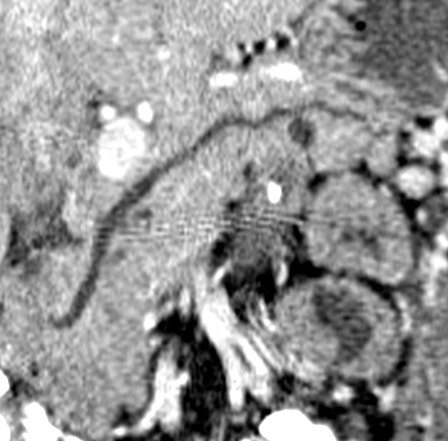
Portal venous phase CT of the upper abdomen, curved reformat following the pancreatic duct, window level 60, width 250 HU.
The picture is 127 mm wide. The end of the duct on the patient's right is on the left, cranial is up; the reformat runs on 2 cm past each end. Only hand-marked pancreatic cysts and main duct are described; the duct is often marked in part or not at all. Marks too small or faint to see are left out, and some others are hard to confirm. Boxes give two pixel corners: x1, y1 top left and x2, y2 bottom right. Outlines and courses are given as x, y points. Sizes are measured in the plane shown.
{"cysts": "A cystic lesion is seen in the pancreas; it measures about 10 by 6 mm here. It lies caudal to the duct, in the right third of the reformat.", "measurements": "Its attenuation is about 5 HU; the surrounding tissue measures about 105 HU. It comes within 1 mm of the main duct here.", "main duct": "The main duct can be followed for about 120 mm on this reformat, 2 to 4 mm in caliber.", "position": "Cyst at x1=289 y1=115 x2=312 y2=148. Course of the main duct: 70,321 99,248 146,183 221,124 300,109 376,134.", "impression": "Cystic lesion in the pancreas. Main duct up to about 4 mm wide where seen."}